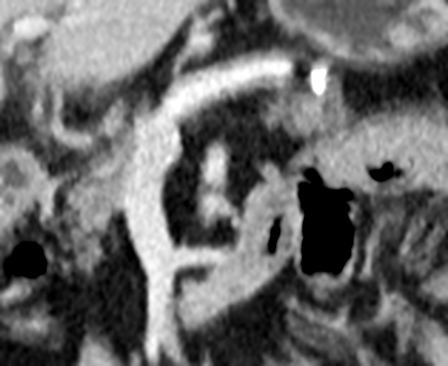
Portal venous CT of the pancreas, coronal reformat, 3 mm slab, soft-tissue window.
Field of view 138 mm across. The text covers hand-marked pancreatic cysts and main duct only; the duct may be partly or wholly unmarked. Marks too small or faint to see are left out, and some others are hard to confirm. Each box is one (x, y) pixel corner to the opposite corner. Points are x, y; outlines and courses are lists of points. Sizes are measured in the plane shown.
{"main duct": "The main pancreatic duct is cut across, about 3 mm in caliber.", "position": "Position of the main duct: (117, 173).", "impression": "Main duct up to about 3 mm wide where seen."}